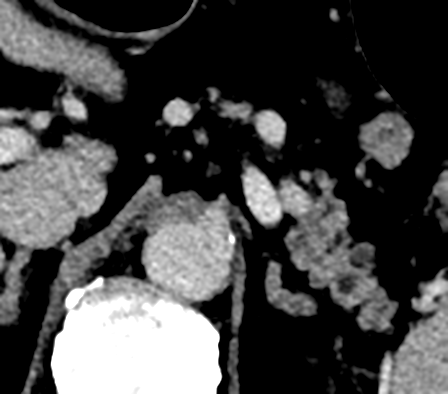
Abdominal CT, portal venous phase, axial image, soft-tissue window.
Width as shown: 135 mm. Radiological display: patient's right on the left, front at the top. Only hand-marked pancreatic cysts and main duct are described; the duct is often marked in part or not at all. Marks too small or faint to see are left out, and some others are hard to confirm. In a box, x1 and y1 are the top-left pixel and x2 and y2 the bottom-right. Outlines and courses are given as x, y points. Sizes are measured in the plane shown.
{"cysts": "This slice shows two cystic lesions in the pancreas. They are listed from left to right on the picture. The first measures about 7 mm. The second is about 7 x 6 mm. The first and second lie within 3 mm of each other; together they span about 15 x 8 mm.", "measurements": "The first measures about 0 HU.", "position": "First cyst: x1=335 y1=272 x2=356 y2=293. Position of the second cyst: x1=350 y1=247 x2=369 y2=267.", "impression": "Two cystic lesions of the pancreas on this image."}